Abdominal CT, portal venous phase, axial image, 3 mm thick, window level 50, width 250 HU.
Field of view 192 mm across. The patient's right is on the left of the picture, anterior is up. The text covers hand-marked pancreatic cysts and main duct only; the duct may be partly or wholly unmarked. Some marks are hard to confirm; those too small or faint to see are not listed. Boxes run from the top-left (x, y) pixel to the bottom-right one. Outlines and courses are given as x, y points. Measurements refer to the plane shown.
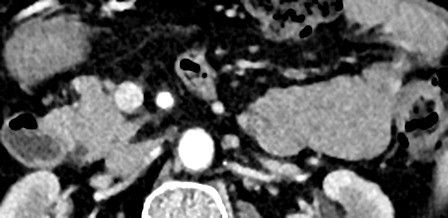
FINDINGS: The main duct crosses this plane, about 2 mm wide. Position of the main duct: (115, 139).
IMPRESSION: Main duct up to about 2 mm wide where seen.